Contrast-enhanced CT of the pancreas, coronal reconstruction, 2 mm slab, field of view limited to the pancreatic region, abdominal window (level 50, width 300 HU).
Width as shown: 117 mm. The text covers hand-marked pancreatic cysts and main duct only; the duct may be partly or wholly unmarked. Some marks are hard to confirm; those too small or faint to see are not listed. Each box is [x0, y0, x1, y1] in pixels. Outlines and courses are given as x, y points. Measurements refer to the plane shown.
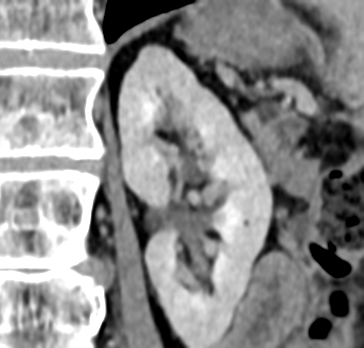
There is a pancreatic cyst, measuring about 8 x 4 mm on this plane. Cyst at [279, 134, 293, 157].